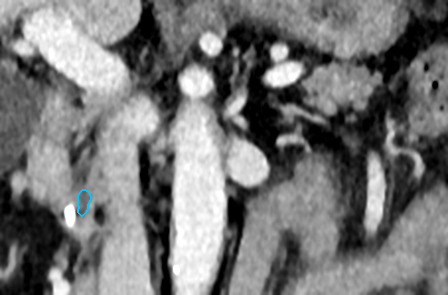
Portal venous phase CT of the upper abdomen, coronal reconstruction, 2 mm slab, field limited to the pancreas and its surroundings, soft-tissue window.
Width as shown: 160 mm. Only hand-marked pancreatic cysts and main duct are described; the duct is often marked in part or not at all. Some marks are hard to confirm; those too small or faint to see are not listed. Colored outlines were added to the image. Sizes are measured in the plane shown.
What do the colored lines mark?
The structure outlined in blue is the main pancreatic duct. No pancreatic cyst is seen on this plane. The main pancreatic duct is cut across, about 4 mm in diameter.